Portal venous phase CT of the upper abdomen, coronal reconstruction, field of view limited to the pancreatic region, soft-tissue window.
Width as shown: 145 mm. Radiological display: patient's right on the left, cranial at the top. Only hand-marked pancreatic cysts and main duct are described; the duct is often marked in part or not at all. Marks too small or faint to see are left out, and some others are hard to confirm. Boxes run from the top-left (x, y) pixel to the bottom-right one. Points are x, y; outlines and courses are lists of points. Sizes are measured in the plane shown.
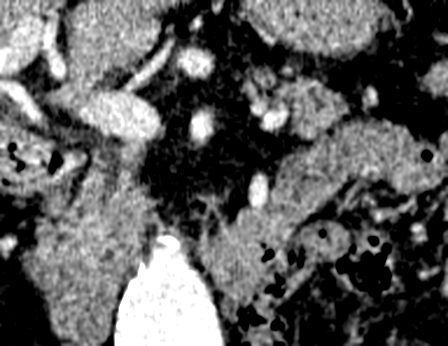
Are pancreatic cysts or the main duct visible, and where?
The main pancreatic duct is cut across, about 3 mm wide. Main duct: (318, 104).